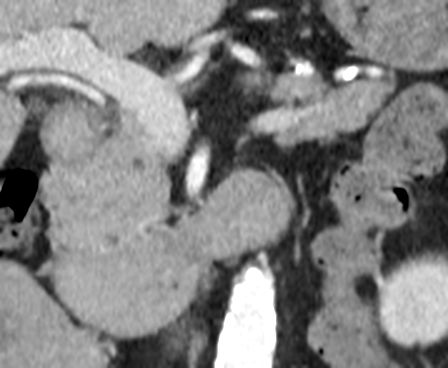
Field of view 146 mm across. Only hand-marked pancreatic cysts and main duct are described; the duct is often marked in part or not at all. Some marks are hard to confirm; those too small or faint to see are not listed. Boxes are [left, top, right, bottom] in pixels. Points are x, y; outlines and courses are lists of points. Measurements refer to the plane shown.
Contrast-enhanced CT of the pancreas, coronal reformat, averaged over 2 mm, soft-tissue window.
The main duct crosses this plane, about 3 mm wide. Main duct: (137, 162).